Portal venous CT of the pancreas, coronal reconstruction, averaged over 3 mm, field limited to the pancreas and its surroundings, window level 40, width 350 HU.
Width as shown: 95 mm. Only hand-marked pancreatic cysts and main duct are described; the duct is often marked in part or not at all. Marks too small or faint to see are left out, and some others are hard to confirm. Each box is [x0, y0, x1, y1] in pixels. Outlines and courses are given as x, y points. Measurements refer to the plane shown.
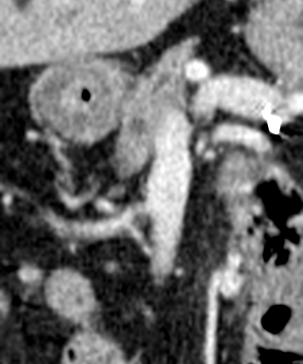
On this image: This plane shows a cystic lesion in the pancreas, about 6 x 5 mm. The main pancreatic duct is cut across, about 2 mm in caliber. Position of the cyst: [132, 118, 145, 134]. Main duct at (161, 81).
IMPRESSION: Pancreatic cystic lesion. Main pancreatic duct up to about 2 mm in this view.